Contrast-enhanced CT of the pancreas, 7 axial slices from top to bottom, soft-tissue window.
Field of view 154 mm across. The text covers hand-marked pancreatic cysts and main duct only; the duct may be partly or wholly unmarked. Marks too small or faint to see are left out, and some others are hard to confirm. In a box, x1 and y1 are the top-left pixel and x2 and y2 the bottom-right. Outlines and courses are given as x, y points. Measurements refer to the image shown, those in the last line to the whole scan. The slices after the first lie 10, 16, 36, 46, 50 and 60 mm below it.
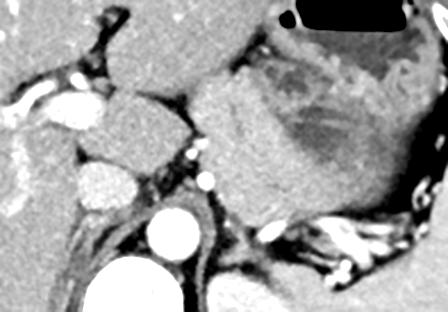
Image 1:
No pancreatic cyst is seen on this slice. The main duct is cut in two separate segments on this slice, about 2 mm wide. Course of the first duct segment: 233,107 239,130. Second duct segment: (275, 186).
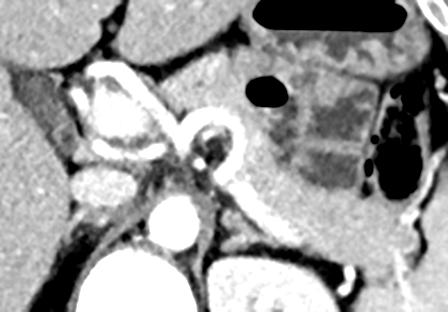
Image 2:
This slice does not pass through a cyst. The main duct crosses this plane, about 2 mm wide. Main duct at (200, 83).
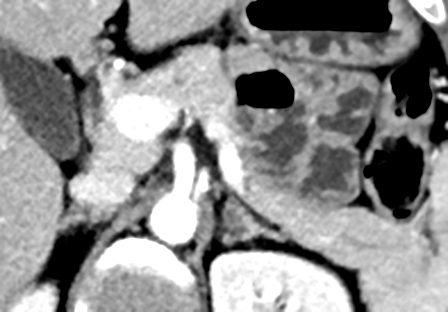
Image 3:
No pancreatic cyst is seen on this slice. The main pancreatic duct is cut across, about 2 mm in caliber. Position of the main duct: (177, 81).
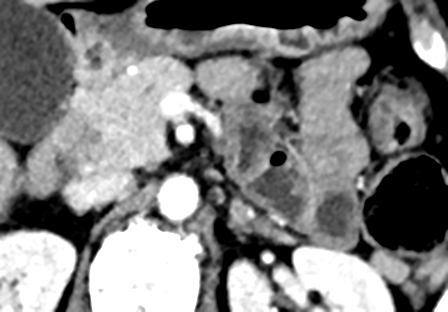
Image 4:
This slice does not pass through a cyst. The main pancreatic duct is cut across, about 3 mm in caliber. Main duct: (148, 89).
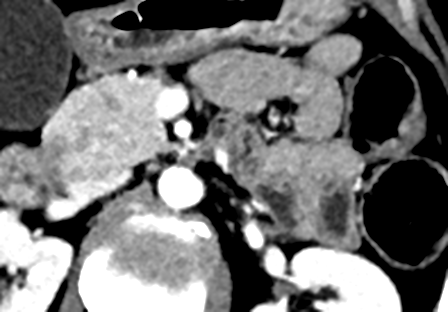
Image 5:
Pancreatic cyst, about 4 mm in this plane. Position of the cyst: (109, 102).
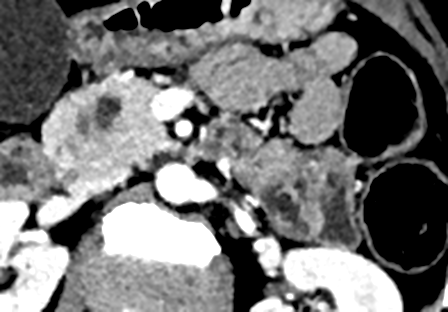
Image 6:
Pancreatic cyst, about 12 by 8 mm in this plane. Outline of the cyst: 105,95 117,98 120,108 117,115 109,122 108,126 103,129 98,125 96,105 98,100.
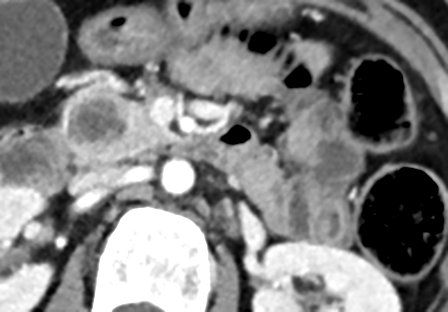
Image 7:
A cyst is seen in the pancreas; it measures about 20 x 15 mm here. Outline of the cyst: 97,100 110,101 114,105 117,116 124,123 124,130 118,137 107,142 89,142 85,140 78,142 70,134 69,130 71,124 80,111 91,102.
Conclusion: The largest cyst measures up to 28 mm. The main duct measures up to about 3 mm.